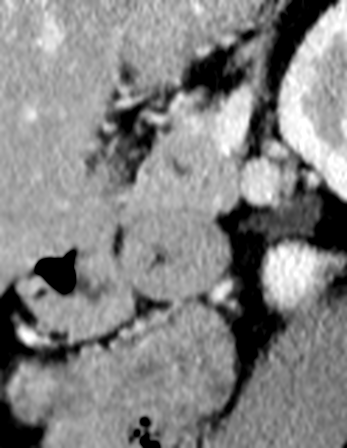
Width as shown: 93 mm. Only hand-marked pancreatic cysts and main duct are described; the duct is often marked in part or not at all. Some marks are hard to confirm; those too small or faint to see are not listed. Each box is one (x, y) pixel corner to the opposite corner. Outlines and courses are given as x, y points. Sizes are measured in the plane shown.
Contrast-enhanced CT of the pancreas, sagittal reconstruction, 2 mm thick, soft-tissue window.
{"cysts": "No pancreatic cyst is seen on this plane.", "main duct": "The main pancreatic duct is cut across, about 3 mm wide.", "position": "Main duct at (178, 170).", "impression": "Main pancreatic duct up to about 3 mm in this view."}